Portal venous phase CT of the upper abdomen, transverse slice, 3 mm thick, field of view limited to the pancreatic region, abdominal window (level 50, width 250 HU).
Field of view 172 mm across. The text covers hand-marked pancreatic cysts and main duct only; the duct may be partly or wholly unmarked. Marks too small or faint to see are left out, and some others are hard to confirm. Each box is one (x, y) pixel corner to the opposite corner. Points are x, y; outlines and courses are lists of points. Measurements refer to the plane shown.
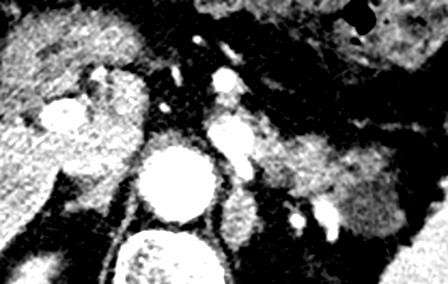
FINDINGS: This slice shows a cyst in the pancreas, about 24 by 22 mm. It measures about 0 HU. Outline of the cyst: 377,177 382,178 384,185 389,190 394,200 395,212 391,222 385,229 370,237 365,237 350,227 339,208 339,204 348,195 348,189 352,185 356,184 359,181 372,181.
IMPRESSION: Cyst in the pancreas.